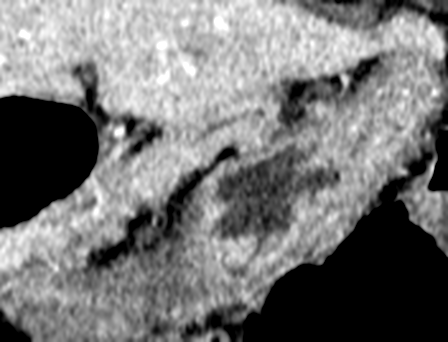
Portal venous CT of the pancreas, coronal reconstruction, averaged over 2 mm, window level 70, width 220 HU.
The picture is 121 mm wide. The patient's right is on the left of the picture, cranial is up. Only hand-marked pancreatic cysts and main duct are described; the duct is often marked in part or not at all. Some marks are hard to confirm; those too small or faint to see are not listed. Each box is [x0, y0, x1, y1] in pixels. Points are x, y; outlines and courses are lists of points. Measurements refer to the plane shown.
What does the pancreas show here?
No pancreatic cyst is seen on this plane. The main pancreatic duct meets this plane in two places, about 2 mm wide. Course of the first duct segment: 204,134 230,121. Second duct segment at (257, 113).